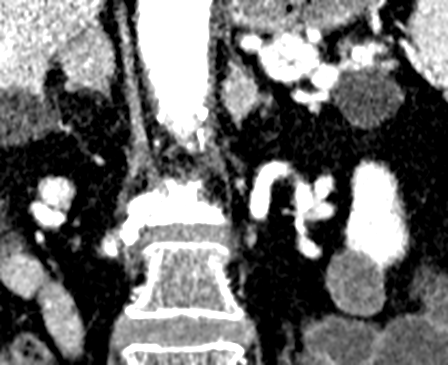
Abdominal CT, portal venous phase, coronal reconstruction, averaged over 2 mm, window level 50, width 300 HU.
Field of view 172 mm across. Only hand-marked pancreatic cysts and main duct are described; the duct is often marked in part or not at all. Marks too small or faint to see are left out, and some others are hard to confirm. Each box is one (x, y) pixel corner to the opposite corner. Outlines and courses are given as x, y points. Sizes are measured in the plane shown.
Description: A cyst is seen in the pancreas; it measures about 25 x 22 mm here. Its attenuation is about 0 HU. Cyst: (337, 68) to (401, 125).
Conclusion: Pancreatic cyst.